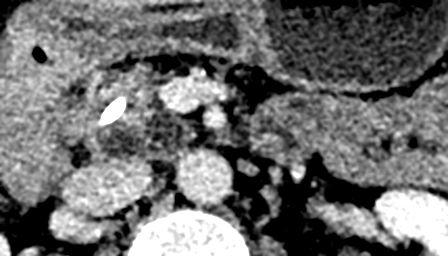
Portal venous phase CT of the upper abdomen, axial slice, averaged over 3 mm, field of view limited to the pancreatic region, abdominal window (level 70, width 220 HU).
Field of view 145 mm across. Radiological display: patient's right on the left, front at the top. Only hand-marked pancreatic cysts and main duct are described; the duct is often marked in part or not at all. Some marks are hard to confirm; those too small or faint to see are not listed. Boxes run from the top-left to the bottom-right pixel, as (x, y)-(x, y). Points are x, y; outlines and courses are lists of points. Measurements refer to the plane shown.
One pancreatic cyst appears as two separate parts on this slice. They are listed from left to right on the picture. The first measures about 17 x 10 mm. The second is about 12 mm. The first and second are under 3 mm apart and together measure about 27 x 13 mm. The first measures about 15 HU. The first lies less than 1 mm from the main pancreatic duct on this image. The attenuation of the second is about 15 HU. The second lies less than 1 mm from the main pancreatic duct on this image. The main pancreatic duct runs in this plane for about 13 mm, about 4 mm wide. Outline of the first part: (113, 128) (130, 128) (143, 140) (146, 146) (151, 144) (152, 147) (146, 147) (141, 153) (129, 158) (109, 156) (103, 149) (102, 140). The edge of the second part runs through (164, 112) (168, 112) (171, 120) (178, 124) (182, 130) (177, 143) (173, 143) (165, 149) (161, 148) (157, 142) (153, 142) (146, 130) (147, 122) (154, 115) (160, 115). Course of the main duct: (150, 142) (180, 143).